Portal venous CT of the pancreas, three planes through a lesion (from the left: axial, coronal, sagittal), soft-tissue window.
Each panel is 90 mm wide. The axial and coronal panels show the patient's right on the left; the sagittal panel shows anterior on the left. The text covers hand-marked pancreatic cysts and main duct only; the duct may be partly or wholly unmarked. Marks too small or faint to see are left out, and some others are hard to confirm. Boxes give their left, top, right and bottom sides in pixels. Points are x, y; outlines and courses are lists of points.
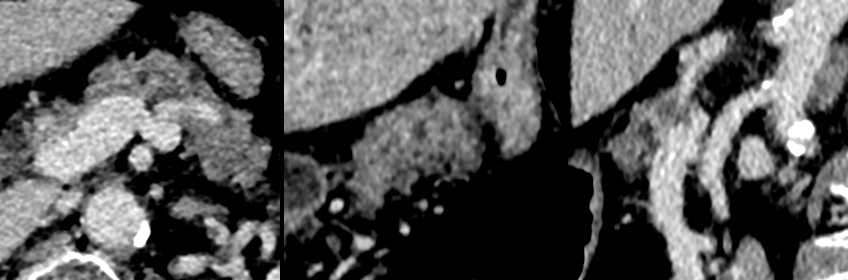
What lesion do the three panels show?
The three planes cross in a pancreatic cyst. On these planes it measures about 4 mm transverse, 4 mm anteroposterior and 5 mm craniocaudal. The main pancreatic duct is visible on the coronal panel, about 2 mm wide. At its closest the lesion is about 8 mm from the main duct. Cyst on the axial panel at (142, 76). Position of the cyst on the coronal panel: left=414, top=121, right=424, bottom=136. Position of the cyst on the sagittal panel: left=639, top=121, right=651, bottom=136.